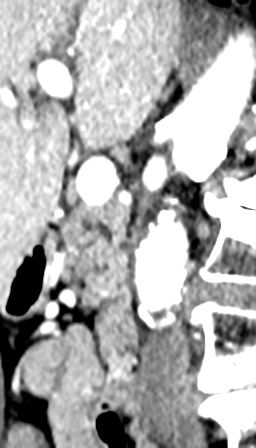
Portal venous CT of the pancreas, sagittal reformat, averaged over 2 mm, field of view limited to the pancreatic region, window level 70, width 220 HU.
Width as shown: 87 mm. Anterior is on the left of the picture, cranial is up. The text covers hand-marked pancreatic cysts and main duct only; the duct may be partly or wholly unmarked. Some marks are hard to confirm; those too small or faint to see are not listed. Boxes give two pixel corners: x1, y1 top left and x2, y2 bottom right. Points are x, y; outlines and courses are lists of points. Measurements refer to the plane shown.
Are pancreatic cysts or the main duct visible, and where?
There is a pancreatic cystic lesion, measuring about 5 mm on this plane. A 12 mm stretch of the main pancreatic duct lies in the plane, about 4 mm wide. Position of the cyst: x1=94 y1=264 x2=106 y2=274. The main duct runs through 86,226 108,237.